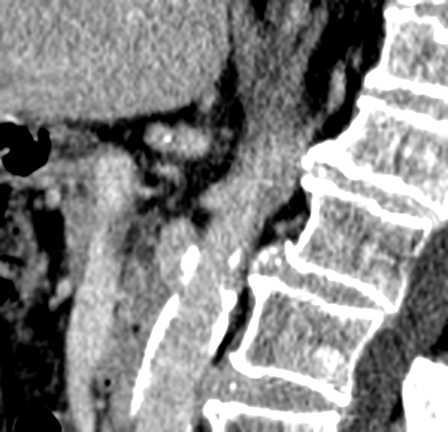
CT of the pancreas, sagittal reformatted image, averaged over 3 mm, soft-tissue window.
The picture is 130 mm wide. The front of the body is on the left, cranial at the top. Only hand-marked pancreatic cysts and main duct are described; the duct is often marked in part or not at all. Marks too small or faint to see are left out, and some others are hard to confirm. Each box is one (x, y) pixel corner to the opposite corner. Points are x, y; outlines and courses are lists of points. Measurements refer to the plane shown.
On this image: This plane does not pass through a cyst. The main duct crosses this plane, about 3 mm in diameter. Position of the main duct: (80, 188).
IMPRESSION: Main duct up to about 3 mm wide where seen.